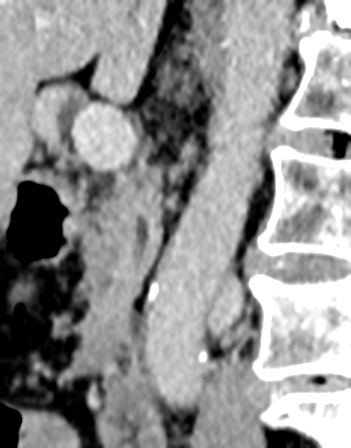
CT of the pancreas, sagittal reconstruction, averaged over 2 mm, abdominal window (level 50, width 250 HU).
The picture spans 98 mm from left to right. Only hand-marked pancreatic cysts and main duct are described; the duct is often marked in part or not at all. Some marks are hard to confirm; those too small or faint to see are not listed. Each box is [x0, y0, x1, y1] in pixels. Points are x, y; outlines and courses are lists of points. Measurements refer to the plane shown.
{"cysts": "There is a pancreatic cyst, measuring about 8 x 7 mm on this plane.", "main duct": "The main duct crosses this plane, about 3 mm in diameter.", "position": "Cyst at [87, 172, 112, 194]. Main duct at (141, 231).", "impression": "Pancreatic cyst. Main pancreatic duct up to about 3 mm in this view."}